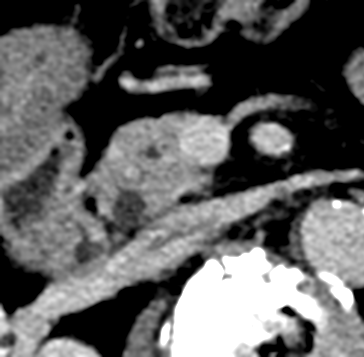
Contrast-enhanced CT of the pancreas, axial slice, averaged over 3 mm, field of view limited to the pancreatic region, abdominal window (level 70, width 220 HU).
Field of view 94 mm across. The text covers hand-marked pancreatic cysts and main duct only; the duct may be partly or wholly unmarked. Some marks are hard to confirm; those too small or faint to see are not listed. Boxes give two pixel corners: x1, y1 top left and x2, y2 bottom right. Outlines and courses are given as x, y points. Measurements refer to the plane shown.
- Cysts: A cystic lesion is seen in the pancreas; it measures about 5 mm here.
- Position: Position of the cyst: (151, 152).
- Impression: Pancreatic cystic lesion.